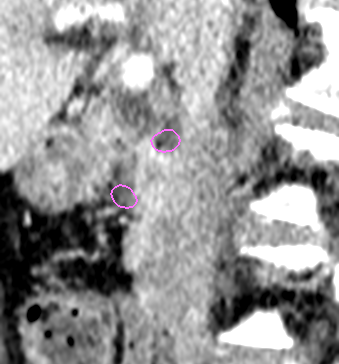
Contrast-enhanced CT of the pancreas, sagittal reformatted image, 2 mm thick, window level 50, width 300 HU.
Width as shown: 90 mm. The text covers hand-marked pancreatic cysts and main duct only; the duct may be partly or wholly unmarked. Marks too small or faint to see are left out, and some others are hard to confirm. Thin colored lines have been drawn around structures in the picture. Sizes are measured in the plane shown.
The structures outlined in pink are cystic lesions of the pancreas. Two pancreatic cysts are seen on this plane. They are listed from left to right on the picture. The first measures about 7 x 5 mm. The second measures about 7 x 5 mm.